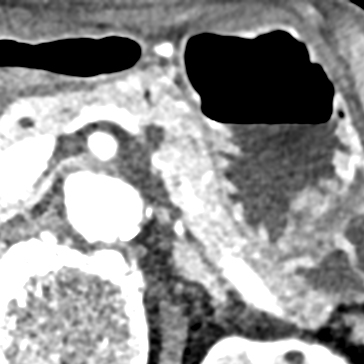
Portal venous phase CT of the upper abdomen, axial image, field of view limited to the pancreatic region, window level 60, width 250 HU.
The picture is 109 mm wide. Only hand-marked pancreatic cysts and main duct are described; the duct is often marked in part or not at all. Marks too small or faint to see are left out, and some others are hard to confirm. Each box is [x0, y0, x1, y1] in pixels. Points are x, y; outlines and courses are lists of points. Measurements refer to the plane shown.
There are two pancreatic cysts in view. They are listed from left to right, the upper first where one lies above another. The first measures about 3 mm. The second measures about 7 x 6 mm. The first comes within 1 mm of the main duct here. The main pancreatic duct meets this plane in three places, 2 to 4 mm in caliber. First cyst at (146, 95). Position of the second cyst: [143, 125, 165, 147]. First duct segment: (25, 122). Second duct segment: (150, 102). Third duct segment at (193, 141).